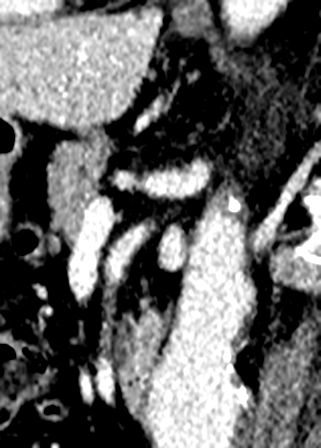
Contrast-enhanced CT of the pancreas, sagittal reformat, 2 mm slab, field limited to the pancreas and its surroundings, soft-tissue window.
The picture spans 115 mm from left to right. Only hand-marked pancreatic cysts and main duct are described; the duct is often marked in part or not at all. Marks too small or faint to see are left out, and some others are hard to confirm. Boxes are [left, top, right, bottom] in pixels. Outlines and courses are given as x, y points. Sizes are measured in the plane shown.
- Cysts: This plane does not pass through a cyst.
- Main duct: The main duct crosses this plane, about 3 mm wide.
- Position: Main duct: (82, 172).
- Impression: Main pancreatic duct up to about 3 mm in this view.